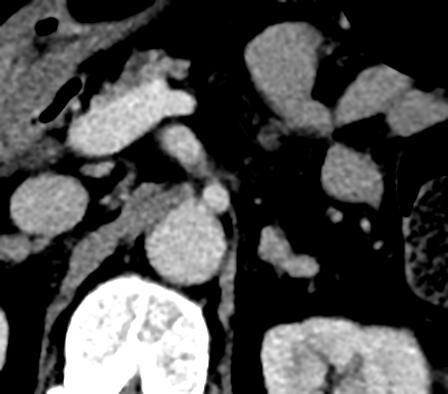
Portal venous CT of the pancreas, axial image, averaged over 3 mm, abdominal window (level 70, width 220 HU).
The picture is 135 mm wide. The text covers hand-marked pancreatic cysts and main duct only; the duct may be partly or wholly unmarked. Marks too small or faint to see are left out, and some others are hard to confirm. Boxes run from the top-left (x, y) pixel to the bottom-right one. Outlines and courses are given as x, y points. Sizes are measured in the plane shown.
Findings: A cystic lesion is seen in the pancreas; it measures about 8 by 5 mm here. The main pancreatic duct is cut across, about 2 mm wide. Cyst: (125, 51) to (149, 74). Main duct at (133, 81).
Conclusion: Pancreatic cystic lesion. Main duct up to about 2 mm wide where seen.